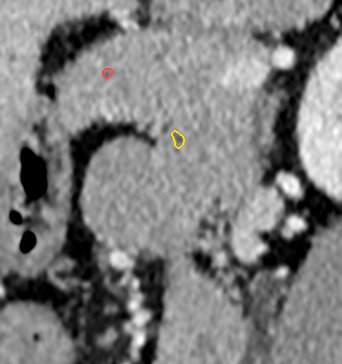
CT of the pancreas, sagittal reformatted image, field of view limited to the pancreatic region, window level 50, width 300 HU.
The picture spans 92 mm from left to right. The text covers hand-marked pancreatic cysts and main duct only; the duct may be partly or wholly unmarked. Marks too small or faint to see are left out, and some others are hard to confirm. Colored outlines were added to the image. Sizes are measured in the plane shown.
Findings: The yellow outline marks a pancreatic cyst. The red outline marks the main pancreatic duct. There is a pancreatic cystic lesion, measuring about 4 mm on this plane. The main duct crosses this plane, about 2 mm in diameter.
IMPRESSION: 4 mm cystic lesion in the pancreas. Main pancreatic duct up to about 2 mm in this view.